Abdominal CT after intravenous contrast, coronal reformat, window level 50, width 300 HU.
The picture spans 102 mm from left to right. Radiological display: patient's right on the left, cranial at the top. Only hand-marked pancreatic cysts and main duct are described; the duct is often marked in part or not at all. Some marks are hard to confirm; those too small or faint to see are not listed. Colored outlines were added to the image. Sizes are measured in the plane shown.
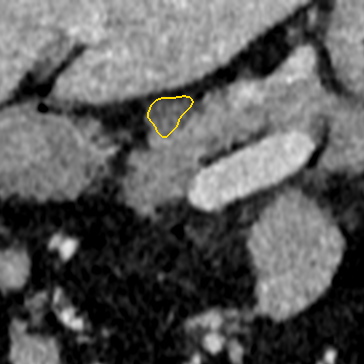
The yellow outline marks a pancreatic cyst. A cystic lesion is seen in the pancreas; it measures about 13 x 9 mm here. Its attenuation is about 20 HU.